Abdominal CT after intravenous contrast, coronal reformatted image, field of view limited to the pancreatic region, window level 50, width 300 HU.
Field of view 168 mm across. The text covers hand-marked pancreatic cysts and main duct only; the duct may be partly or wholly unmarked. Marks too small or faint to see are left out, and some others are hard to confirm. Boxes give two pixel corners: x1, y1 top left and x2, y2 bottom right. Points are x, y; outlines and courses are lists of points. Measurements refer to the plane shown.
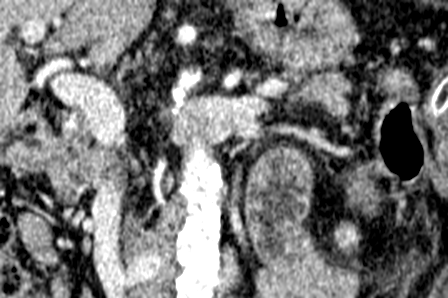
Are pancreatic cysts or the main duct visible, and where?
The main pancreatic duct is cut across, about 3 mm wide. Main duct: (73, 155).